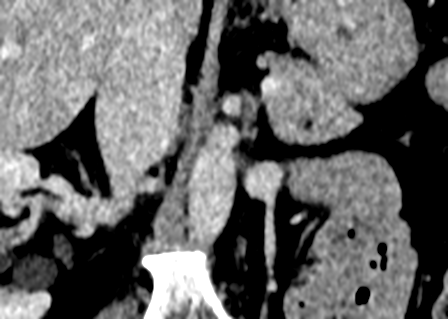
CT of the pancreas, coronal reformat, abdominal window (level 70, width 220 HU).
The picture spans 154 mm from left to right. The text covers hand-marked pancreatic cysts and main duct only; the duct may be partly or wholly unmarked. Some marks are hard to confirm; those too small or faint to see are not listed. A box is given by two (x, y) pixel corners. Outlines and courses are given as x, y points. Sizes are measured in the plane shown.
- Cysts: There is a pancreatic cystic lesion, measuring about 4 mm on this plane.
- Position: Cyst: (307, 126).
- Impression: 4 mm cystic lesion in the pancreas.